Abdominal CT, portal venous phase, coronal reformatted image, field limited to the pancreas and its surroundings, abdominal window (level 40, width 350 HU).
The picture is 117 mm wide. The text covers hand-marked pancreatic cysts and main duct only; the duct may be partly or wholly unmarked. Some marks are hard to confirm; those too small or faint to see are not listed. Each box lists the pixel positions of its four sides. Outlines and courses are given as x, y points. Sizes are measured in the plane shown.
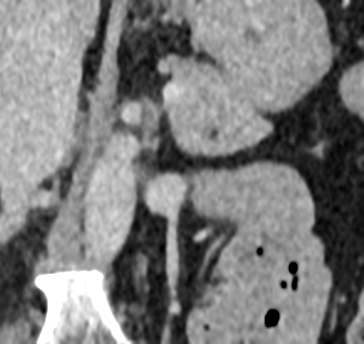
There is a pancreatic cyst, measuring about 4 mm on this plane. Cyst: (213, 133).